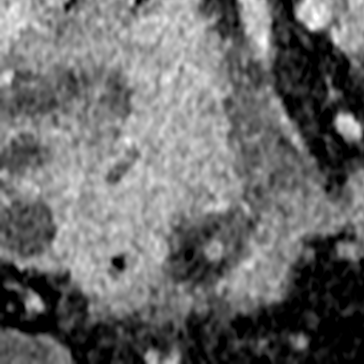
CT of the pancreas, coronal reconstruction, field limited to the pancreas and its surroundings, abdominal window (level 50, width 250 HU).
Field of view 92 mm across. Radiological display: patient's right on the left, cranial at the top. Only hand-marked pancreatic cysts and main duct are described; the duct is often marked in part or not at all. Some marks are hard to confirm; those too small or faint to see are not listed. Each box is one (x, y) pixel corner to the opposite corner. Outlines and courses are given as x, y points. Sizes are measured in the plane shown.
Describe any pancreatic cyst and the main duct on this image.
Pancreatic cystic lesion, about 6 x 4 mm in this plane. The main duct can be followed for about 12 mm on this plane, about 3 mm in diameter. Cyst: (111, 254) to (124, 273). The main duct runs through 111,180 132,154.